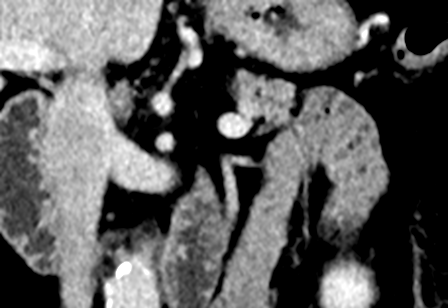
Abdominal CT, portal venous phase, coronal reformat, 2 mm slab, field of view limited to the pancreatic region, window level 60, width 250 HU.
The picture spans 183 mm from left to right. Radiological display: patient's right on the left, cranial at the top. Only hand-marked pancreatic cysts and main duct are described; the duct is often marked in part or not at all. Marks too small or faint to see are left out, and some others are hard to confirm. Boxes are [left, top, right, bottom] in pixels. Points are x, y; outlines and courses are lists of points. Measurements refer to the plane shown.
Description: There is a pancreatic cystic lesion, measuring about 4 mm on this plane. The distance from it to the main pancreatic duct is about 3 mm. The main duct crosses this plane, about 2 mm in diameter. Position of the cyst: (257, 92). Main duct: (270, 98).
Impression: Pancreatic cystic lesion. Main pancreatic duct up to about 2 mm in this view.